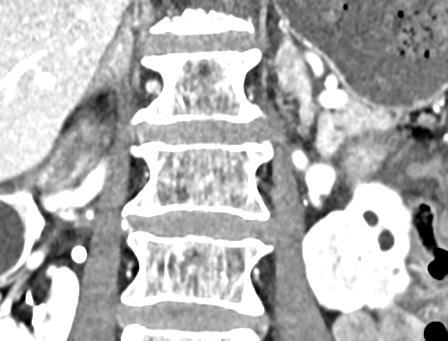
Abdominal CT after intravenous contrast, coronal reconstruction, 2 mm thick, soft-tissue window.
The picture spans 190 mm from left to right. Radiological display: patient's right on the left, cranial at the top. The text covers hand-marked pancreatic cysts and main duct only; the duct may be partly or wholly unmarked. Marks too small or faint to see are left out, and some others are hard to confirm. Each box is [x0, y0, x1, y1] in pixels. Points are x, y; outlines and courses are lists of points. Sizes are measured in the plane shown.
On this image: No pancreatic cyst is seen on this plane. The main duct crosses this plane, about 2 mm in diameter. Position of the main duct: (337, 127).
IMPRESSION: Main duct up to about 2 mm wide where seen.